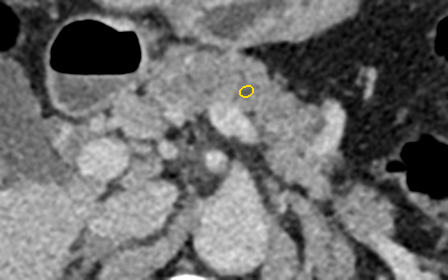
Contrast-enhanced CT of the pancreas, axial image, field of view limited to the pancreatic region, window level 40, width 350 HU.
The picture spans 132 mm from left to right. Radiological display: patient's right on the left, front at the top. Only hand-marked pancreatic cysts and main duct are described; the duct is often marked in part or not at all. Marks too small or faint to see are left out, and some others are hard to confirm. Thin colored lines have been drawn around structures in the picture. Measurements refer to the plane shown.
The yellow outline marks a pancreatic cyst. Pancreatic cyst, about 4 mm in this plane.